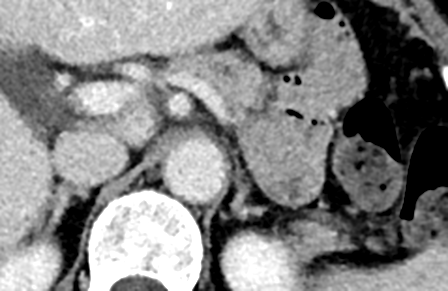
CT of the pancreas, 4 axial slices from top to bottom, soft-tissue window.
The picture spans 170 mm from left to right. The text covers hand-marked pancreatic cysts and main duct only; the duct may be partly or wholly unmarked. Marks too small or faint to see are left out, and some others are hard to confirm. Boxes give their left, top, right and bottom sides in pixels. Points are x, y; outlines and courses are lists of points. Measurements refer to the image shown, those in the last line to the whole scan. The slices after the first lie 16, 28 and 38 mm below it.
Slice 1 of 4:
This slice does not pass through a cyst. The main pancreatic duct is cut across, about 4 mm in caliber. Position of the main duct: (225, 70).
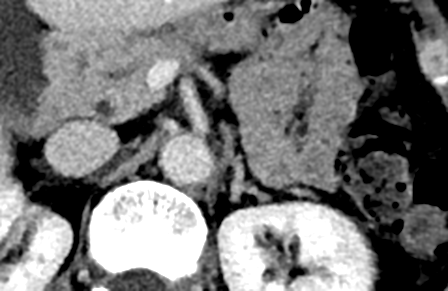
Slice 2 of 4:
This slice does not pass through a cyst. The main duct can be followed for about 12 mm on this slice, about 4 mm in caliber. Course of the main duct: (109, 75) (130, 70).
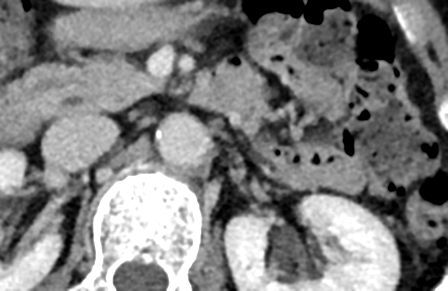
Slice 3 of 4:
This slice does not pass through a cyst. The main duct crosses this plane, about 4 mm wide. Main duct: (47, 84).
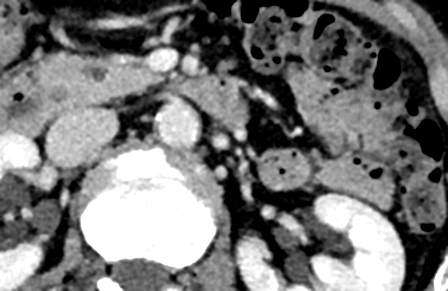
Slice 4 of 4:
This slice shows a cystic lesion in the pancreas, about 10 x 5 mm. Cyst: left=81, top=66, right=106, bottom=81.
Impression: One cystic lesion in the pancreas, 12 mm. The main duct measures up to about 5 mm.